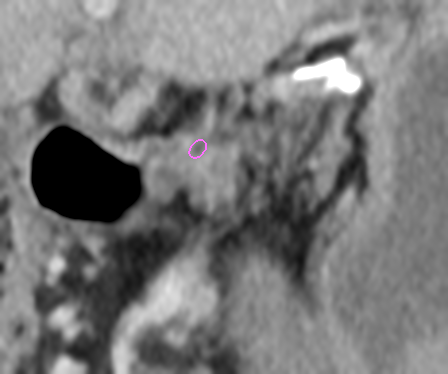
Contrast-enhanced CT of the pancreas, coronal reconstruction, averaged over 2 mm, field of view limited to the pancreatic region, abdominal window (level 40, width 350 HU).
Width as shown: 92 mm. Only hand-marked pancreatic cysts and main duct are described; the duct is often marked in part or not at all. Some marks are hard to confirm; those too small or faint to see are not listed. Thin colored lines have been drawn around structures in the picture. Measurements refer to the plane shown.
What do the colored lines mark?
The pink outline marks the main pancreatic duct. This plane does not pass through a cyst. The main duct crosses this plane, about 3 mm in diameter.